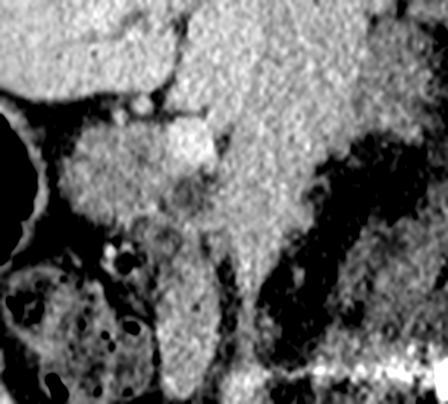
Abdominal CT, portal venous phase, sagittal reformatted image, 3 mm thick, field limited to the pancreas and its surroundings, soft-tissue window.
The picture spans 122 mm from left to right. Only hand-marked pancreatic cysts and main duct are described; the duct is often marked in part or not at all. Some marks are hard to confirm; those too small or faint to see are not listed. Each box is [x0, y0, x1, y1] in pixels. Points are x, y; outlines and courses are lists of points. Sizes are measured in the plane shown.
FINDINGS: A cyst is seen in the pancreas; it measures about 7 by 6 mm here. Cyst at [129, 142, 150, 165].
Summary: Pancreatic cyst.